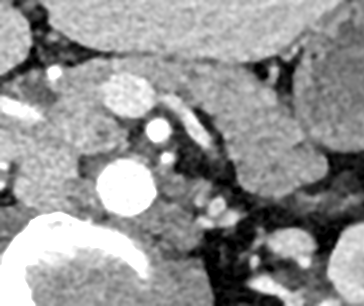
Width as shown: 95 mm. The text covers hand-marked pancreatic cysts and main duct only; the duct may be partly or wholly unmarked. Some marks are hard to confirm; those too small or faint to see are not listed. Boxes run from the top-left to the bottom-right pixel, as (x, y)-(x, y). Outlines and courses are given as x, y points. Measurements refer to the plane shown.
Abdominal CT, portal venous phase, transverse slice, field of view limited to the pancreatic region, soft-tissue window.
- Cysts: Pancreatic cystic lesion, about 3 mm in this plane.
- Main duct: The main duct is cut in two separate segments on this slice, about 2 mm in diameter.
- Position: Cyst at (102, 135). First duct segment at (192, 74). Position of the second duct segment: (226, 83).
- Impression: Pancreatic cystic lesion. Main pancreatic duct up to about 2 mm in this view.